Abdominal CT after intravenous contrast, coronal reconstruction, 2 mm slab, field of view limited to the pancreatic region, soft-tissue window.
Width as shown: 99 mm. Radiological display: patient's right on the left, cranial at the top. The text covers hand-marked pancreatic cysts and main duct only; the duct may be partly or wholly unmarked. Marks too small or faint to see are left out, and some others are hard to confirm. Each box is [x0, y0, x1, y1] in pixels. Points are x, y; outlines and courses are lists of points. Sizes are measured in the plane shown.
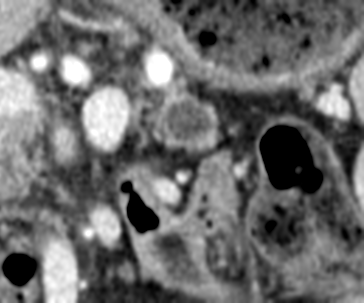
- Cysts: A cyst is seen in the pancreas; it measures about 13 x 11 mm here.
- Measurements: Its attenuation is about 10 HU.
- Position: Outline of the cyst: 186,99 205,112 210,125 202,135 191,139 179,139 170,131 165,121 165,116 170,107.
- Impression: Cyst in the pancreas.